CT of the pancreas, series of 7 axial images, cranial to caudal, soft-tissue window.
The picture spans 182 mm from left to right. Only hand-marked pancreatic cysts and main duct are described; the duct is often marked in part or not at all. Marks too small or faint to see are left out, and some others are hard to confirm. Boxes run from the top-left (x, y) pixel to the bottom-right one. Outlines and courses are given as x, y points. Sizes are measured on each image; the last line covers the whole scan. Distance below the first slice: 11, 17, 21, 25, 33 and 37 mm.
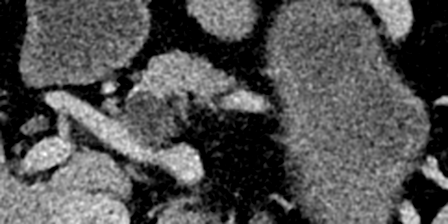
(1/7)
Pancreatic cystic lesion, about 24 by 18 mm in this plane. Cyst at (124, 90) to (169, 146).
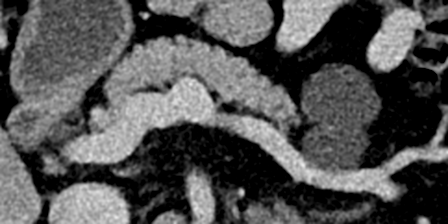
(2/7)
This slice shows a cystic lesion in the pancreas, about 44 x 32 mm. It measures about 5 HU. Cyst at (302, 64) to (380, 171).
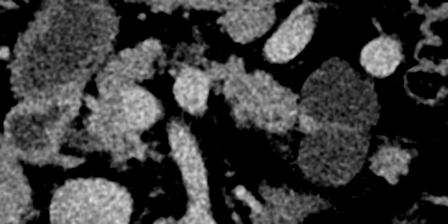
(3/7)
This slice shows a cystic lesion in the pancreas, about 53 by 33 mm. Position of the cyst: (297, 57) to (379, 185).
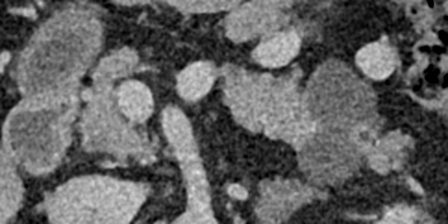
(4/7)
Pancreatic cystic lesion, about 5.2 x 2.8 cm in this plane. Cyst: (297, 59) to (376, 185).
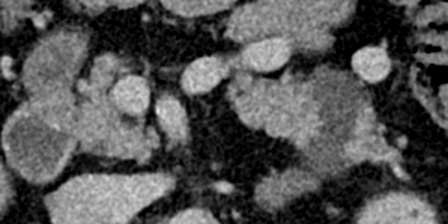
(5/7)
There is a pancreatic cystic lesion, measuring about 4.6 x 2.4 cm on this slice. Position of the cyst: (302, 66) to (369, 177).
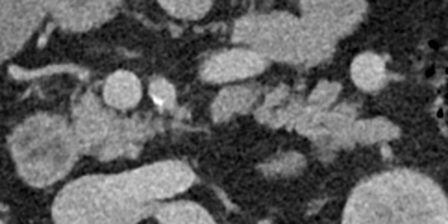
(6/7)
There is a pancreatic cystic lesion, measuring about 12 x 7 mm on this slice. Position of the cyst: (317, 134) to (333, 163).
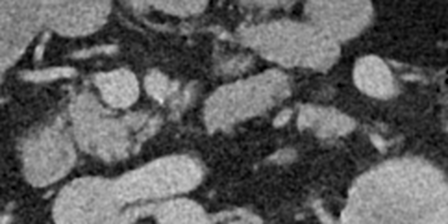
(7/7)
A cystic lesion is seen in the pancreas; it measures about 5 mm here. Cyst at (324, 136) to (334, 145).
Impression: Two cystic lesions of the pancreas, the largest 54 mm.